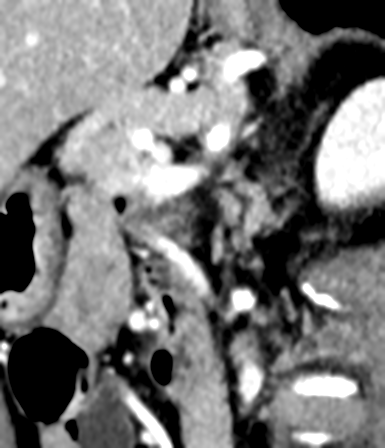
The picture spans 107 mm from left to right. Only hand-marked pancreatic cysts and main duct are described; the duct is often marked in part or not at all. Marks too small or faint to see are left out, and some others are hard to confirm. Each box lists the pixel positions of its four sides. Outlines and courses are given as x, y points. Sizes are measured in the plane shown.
Contrast-enhanced CT of the pancreas, sagittal reformat, averaged over 2 mm, field limited to the pancreas and its surroundings, abdominal window (level 60, width 250 HU).
Description: No pancreatic cyst is seen on this plane. The main pancreatic duct is cut across, about 2 mm in diameter. Main duct at (111, 125).
Conclusion: Main pancreatic duct up to about 2 mm in this view.